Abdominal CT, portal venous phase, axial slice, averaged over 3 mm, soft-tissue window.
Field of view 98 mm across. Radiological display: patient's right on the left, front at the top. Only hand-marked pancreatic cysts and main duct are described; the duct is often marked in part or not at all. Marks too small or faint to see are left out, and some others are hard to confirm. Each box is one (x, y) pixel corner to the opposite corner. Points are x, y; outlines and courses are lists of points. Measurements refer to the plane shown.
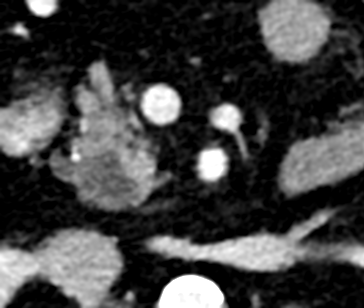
This slice shows a cyst in the pancreas, about 16 by 12 mm. Its attenuation is about 15 HU. Outline of the cyst: 106,152 111,152 117,157 120,166 136,183 132,198 120,201 108,196 101,196 95,190 90,190 83,186 80,172 89,160.